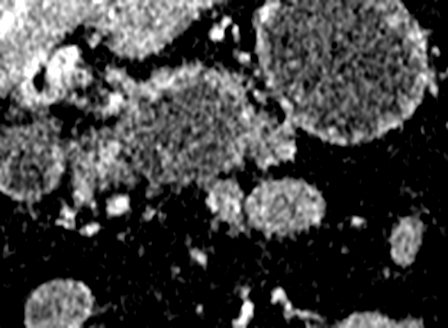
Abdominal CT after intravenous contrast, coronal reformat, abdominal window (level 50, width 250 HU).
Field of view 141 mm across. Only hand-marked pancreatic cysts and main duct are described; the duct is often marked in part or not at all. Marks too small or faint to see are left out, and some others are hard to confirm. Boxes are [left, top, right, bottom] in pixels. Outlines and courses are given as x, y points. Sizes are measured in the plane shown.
This plane shows a cystic lesion in the pancreas, about 40 x 31 mm. Its attenuation is about 10 HU. Cyst at [119, 79, 242, 180].